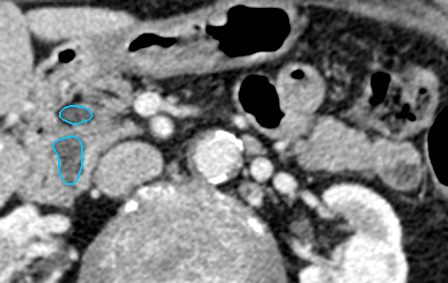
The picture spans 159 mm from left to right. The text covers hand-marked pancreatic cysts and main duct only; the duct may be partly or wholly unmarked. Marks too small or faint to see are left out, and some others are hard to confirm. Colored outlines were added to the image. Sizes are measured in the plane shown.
Abdominal CT after intravenous contrast, axial image, field limited to the pancreas and its surroundings, abdominal window (level 40, width 350 HU).
The blue outlines mark pancreatic cysts. This slice shows two cystic lesions in the pancreas. From left to right on the picture: The first is about 16 by 10 mm. The second is about 11 x 6 mm. The attenuation of the first is about 20 HU; the surrounding tissue measures about 95 HU.